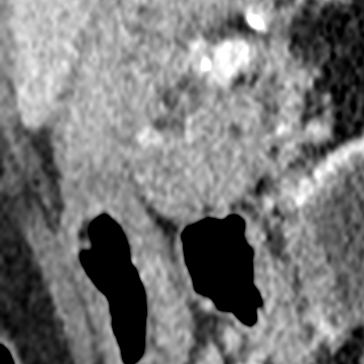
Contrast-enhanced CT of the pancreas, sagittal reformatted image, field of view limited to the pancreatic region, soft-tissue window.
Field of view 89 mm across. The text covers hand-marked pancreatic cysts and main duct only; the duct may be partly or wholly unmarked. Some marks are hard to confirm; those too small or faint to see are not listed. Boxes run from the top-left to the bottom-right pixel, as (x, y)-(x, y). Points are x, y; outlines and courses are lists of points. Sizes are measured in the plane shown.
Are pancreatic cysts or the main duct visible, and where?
A cyst is seen in the pancreas; it measures about 4 mm here. The main pancreatic duct is cut across, about 3 mm wide. Cyst at (236, 130). Main duct: (169, 170).